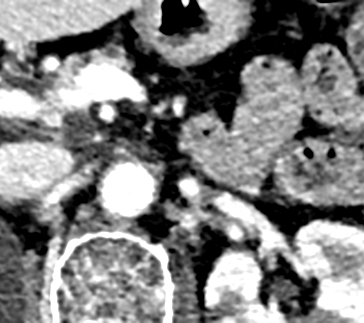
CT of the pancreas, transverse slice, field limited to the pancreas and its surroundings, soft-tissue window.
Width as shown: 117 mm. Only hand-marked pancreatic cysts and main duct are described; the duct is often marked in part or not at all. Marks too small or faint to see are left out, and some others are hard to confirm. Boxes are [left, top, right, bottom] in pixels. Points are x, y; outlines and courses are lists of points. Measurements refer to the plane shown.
This slice shows a cystic lesion in the pancreas, about 5 mm. Cyst: (111, 52).